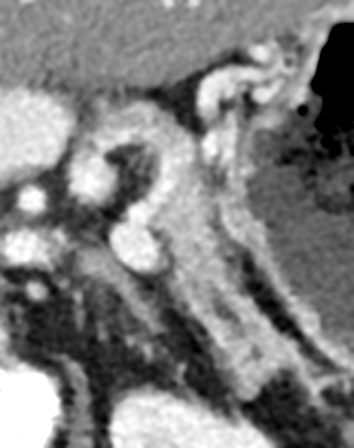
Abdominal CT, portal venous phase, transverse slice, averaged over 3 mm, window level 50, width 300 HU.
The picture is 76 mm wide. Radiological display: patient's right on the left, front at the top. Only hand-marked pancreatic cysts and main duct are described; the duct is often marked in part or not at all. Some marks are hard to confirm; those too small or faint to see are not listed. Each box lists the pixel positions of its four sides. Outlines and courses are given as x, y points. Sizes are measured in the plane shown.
{"main duct": "The main pancreatic duct meets this plane in two places, 3 to 5 mm in caliber.", "position": "Course of the first duct segment: (213, 291) (241, 334). Second duct segment at (255, 354).", "impression": "Main duct up to about 5 mm wide where seen."}